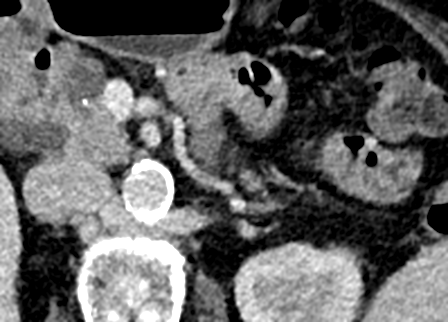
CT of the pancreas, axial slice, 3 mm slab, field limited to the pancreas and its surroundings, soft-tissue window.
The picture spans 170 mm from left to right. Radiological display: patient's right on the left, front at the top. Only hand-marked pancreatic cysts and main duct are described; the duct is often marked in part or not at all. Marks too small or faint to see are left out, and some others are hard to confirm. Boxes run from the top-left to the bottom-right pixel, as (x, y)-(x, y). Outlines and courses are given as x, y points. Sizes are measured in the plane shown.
There is a pancreatic cyst, measuring about 16 x 15 mm on this slice. It measures about 25 HU, against about 70 HU in the tissue around it. The main pancreatic duct is cut across, about 4 mm in diameter. Outline of the cyst: (74, 63) (82, 64) (102, 77) (103, 84) (102, 89) (99, 93) (93, 95) (82, 95) (76, 101) (70, 101) (68, 98) (68, 92) (64, 87) (64, 83) (66, 80) (66, 75) (70, 67). Main duct at (84, 112).